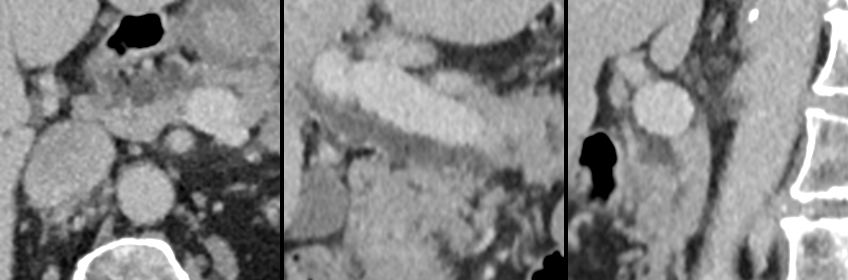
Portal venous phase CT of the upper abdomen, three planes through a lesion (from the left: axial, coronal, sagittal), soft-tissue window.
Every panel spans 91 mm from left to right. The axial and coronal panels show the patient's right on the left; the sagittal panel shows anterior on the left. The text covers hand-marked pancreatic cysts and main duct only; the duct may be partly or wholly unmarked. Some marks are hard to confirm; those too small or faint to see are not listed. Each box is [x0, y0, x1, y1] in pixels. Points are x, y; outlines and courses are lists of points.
FINDINGS: Pancreatic cyst, seen in three planes. Dimensions on these planes: 29 (transverse) x 15 (AP) x 12 (craniocaudal) mm. It measures about 15 HU. The main duct can be seen on the sagittal panel, about 3 mm in caliber. Cyst on the axial panel: [127, 62, 203, 106]. Cyst on the coronal panel at [395, 134, 483, 170]. Position of the cyst on the sagittal panel: [640, 132, 675, 164].
IMPRESSION: 29 mm cyst in the pancreas.